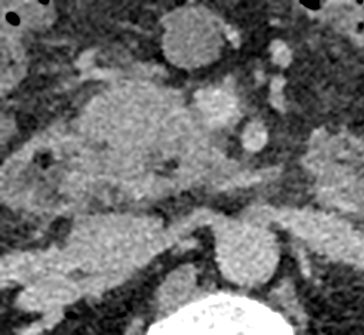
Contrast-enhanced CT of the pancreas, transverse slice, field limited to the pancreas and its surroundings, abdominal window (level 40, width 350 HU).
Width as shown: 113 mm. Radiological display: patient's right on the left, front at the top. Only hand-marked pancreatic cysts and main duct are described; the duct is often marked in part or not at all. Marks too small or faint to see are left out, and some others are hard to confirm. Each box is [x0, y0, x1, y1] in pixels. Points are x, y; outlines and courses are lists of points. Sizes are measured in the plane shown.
On this image: This slice shows a cystic lesion in the pancreas, about 8 by 5 mm. Cyst: [155, 159, 177, 176].
Conclusion: Cystic lesion in the pancreas.